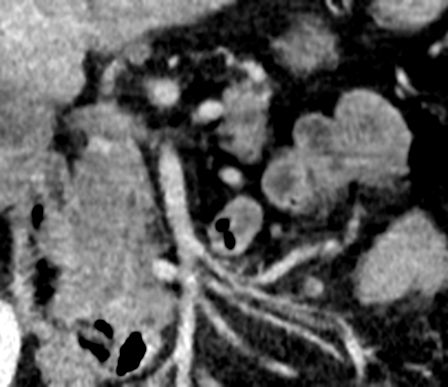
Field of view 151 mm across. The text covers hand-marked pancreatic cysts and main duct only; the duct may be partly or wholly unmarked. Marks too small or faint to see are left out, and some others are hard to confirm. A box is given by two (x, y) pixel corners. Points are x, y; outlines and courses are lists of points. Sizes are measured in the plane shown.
Abdominal CT, portal venous phase, coronal reconstruction, averaged over 2 mm, window level 50, width 300 HU.
{"cysts": "No pancreatic cyst is seen on this plane.", "main duct": "The main duct crosses this plane, about 4 mm in diameter.", "position": "Position of the main duct: (247, 118).", "impression": "Main duct up to about 4 mm wide where seen."}